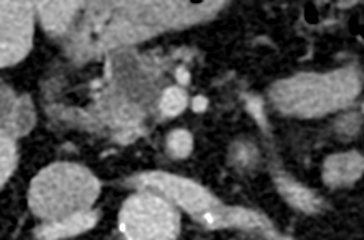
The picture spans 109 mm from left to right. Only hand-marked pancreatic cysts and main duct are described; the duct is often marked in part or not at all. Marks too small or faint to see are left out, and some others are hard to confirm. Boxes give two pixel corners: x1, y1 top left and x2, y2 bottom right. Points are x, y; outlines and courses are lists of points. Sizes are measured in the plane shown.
Portal venous CT of the pancreas, axial image, 3 mm slab, field of view limited to the pancreatic region, abdominal window (level 50, width 300 HU).
FINDINGS: There is a pancreatic cystic lesion, measuring about 2.0 x 1.2 cm on this slice. Its attenuation is about 10 HU. Position of the cyst: x1=111 y1=52 x2=164 y2=108.
Summary: Cystic lesion in the pancreas.